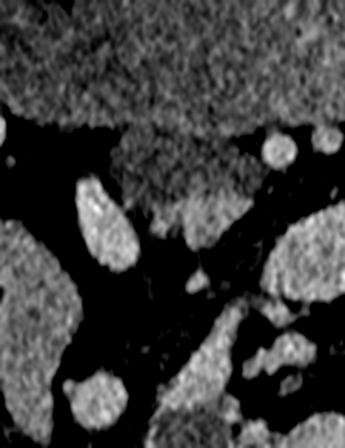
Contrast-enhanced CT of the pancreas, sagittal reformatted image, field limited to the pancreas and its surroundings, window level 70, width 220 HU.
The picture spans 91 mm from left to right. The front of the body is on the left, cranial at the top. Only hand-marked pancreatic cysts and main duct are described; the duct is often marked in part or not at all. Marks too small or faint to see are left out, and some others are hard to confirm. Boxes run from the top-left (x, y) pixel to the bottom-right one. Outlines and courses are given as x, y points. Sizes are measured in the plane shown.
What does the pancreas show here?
There is a pancreatic cystic lesion, measuring about 41 by 23 mm on this plane. Its attenuation is about 5 HU. Cyst: (108, 125) to (262, 209).